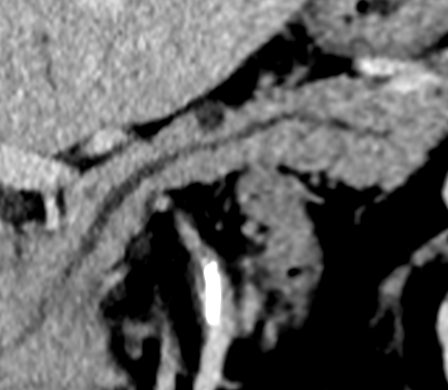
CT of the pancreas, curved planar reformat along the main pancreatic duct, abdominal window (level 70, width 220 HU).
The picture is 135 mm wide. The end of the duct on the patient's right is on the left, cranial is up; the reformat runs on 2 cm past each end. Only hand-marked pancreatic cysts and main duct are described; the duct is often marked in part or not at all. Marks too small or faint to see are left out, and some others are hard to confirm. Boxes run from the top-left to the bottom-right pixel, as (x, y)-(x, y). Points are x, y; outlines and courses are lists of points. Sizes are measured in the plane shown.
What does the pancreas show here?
There is a pancreatic cyst, measuring about 10 x 9 mm on this reformat. It lies cranial to the duct, in the middle third of the reformat. Its attenuation is about 5 HU. It lies about 3 mm from the main duct. The main pancreatic duct can be followed for about 70 mm in one stretch, and one shorter segment is also cut; it is 2 to 4 mm in caliber. Cyst at (195, 101)-(224, 131). Course of the first duct segment: (66, 274) (92, 236) (111, 204) (147, 170) (183, 151) (226, 140). The second duct segment runs through (233, 137) (255, 126) (293, 116) (321, 121) (357, 130) (386, 132).